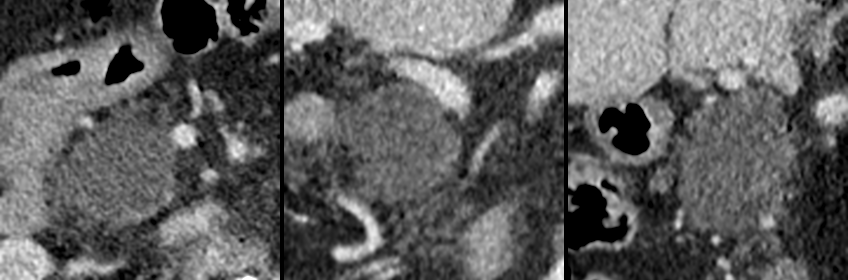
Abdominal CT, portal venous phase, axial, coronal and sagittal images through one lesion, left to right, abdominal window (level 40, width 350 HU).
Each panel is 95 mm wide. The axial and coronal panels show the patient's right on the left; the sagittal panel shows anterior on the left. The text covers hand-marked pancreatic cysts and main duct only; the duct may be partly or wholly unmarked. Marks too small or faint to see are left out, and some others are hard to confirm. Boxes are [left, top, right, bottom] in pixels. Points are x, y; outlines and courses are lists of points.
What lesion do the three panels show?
The three planes cross in a pancreatic cyst. On these planes it measures about 41 mm transverse, 38 mm anteroposterior and 48 mm craniocaudal. It measures about 0 HU. Position of the cyst on the axial panel: [62, 125, 171, 220]. Cyst on the coronal panel: [335, 88, 455, 203]. Position of the cyst on the sagittal panel: [679, 90, 791, 230].